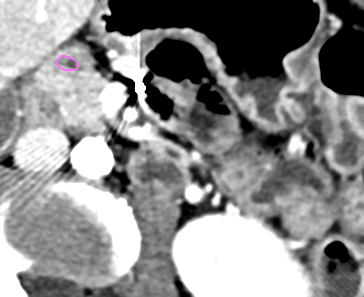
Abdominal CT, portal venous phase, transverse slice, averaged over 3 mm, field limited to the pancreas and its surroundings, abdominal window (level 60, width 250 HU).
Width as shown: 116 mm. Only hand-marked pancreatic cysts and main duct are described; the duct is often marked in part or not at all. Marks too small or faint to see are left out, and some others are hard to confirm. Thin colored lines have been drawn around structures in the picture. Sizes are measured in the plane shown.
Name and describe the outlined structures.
The structure outlined in pink is a cystic lesion of the pancreas. This slice shows a cyst in the pancreas, about 6 by 4 mm.